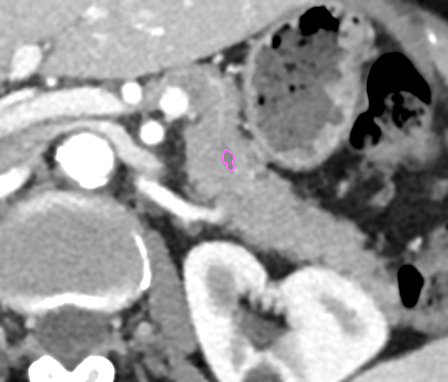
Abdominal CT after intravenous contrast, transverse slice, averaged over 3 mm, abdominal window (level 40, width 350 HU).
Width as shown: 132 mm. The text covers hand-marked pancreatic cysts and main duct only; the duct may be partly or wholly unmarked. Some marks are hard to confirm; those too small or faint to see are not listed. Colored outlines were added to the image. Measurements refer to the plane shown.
The structure outlined in pink is the main pancreatic duct. The main duct crosses this plane, about 2 mm in diameter.